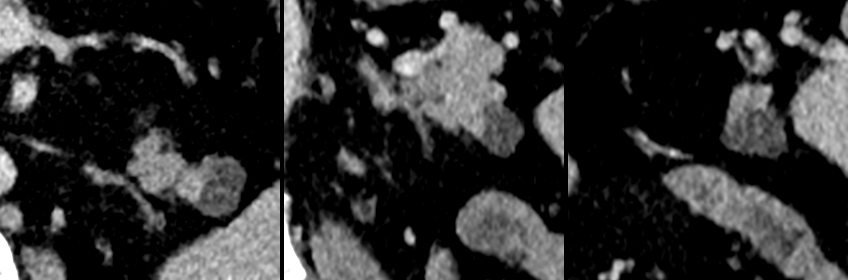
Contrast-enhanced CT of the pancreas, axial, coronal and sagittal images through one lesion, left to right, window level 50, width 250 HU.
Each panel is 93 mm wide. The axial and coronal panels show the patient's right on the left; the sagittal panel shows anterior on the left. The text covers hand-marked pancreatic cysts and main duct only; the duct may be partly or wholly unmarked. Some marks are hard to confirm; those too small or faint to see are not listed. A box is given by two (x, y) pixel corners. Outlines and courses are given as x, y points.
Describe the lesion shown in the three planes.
The three planes cross in a pancreatic cyst. Here it spans about 16 mm from side to side, 20 mm from front to back and 18 mm from top to bottom. Its volume is about 2.3 mL. Its attenuation is about 5 HU. Cyst on the axial panel: (198, 162)-(245, 215). Position of the cyst on the coronal panel: (482, 110)-(521, 156). Cyst on the sagittal panel at (726, 106)-(785, 158).